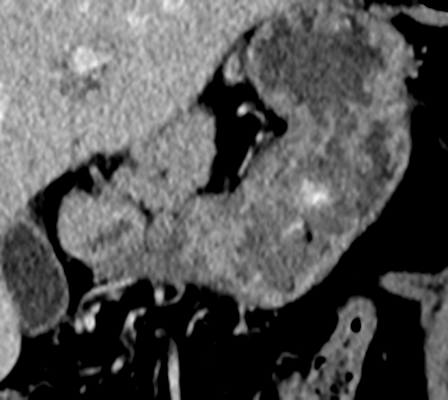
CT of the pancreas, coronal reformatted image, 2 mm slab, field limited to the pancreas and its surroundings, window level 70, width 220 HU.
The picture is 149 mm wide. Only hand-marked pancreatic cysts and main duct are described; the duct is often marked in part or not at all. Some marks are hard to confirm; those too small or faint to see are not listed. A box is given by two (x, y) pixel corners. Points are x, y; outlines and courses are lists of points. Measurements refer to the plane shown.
Description: This plane shows a cystic lesion in the pancreas, about 4 mm. Cyst: (129, 161).
Impression: Pancreatic cystic lesion.